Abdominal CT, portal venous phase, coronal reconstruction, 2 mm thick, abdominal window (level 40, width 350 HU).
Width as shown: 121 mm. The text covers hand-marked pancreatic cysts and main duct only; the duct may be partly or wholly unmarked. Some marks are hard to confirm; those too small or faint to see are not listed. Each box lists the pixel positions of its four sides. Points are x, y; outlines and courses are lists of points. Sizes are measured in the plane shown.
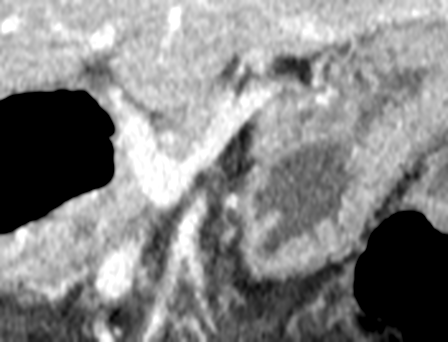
Description: This plane shows a cyst in the pancreas, about 8 x 6 mm. Position of the cyst: left=72, top=217, right=95, bottom=241.
Summary: Cyst in the pancreas.